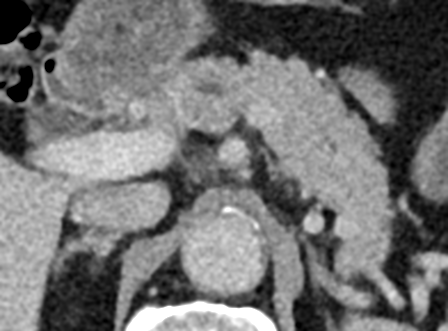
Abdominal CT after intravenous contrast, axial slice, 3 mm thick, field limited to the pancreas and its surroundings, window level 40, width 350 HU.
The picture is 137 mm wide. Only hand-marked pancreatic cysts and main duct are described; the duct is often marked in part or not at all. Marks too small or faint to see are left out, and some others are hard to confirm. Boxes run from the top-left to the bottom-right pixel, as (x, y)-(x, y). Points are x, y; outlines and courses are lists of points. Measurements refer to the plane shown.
No pancreatic cyst is seen on this slice. The main duct is cut in three separate segments on this slice, 2 to 5 mm in caliber. First duct segment at (213, 88). Second duct segment: (323, 129). Course of the third duct segment: (328, 139) (333, 147).